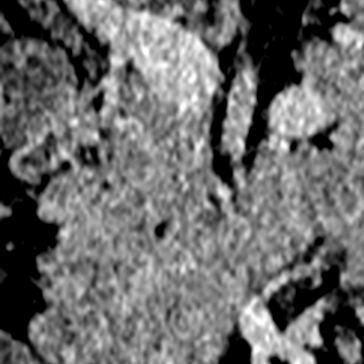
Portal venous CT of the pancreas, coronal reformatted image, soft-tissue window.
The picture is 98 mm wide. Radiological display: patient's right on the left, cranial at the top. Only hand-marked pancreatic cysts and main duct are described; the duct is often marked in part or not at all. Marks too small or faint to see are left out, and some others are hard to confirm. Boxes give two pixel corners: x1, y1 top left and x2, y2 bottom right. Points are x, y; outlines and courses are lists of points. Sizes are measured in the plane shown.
Description: There is a pancreatic cyst, measuring about 6 x 3 mm on this plane. Position of the cyst: x1=155 y1=219 x2=166 y2=240.
Summary: 6 mm cyst in the pancreas.